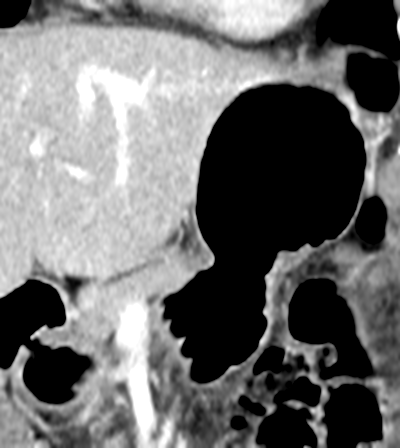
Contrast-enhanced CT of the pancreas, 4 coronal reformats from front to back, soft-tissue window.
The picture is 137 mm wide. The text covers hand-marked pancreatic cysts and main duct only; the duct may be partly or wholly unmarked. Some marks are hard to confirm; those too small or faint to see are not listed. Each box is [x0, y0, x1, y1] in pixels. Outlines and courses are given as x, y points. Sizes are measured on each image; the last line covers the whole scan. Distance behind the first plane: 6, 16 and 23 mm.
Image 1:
This plane does not pass through a cyst. The main pancreatic duct meets this plane in two places, about 2 mm in caliber. Course of the first duct segment: 108,281 123,275. The second duct segment runs through 135,270 143,267.
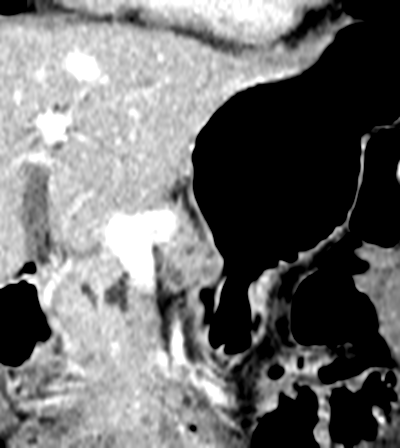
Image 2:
A cyst is seen in the pancreas; it measures about 13 x 8 mm here. Its attenuation is about 30 HU; the surrounding tissue measures about 140 HU. The main duct is cut in two separate segments on this plane, about 3 mm in diameter. Cyst at [105, 273, 128, 311]. Position of the first duct segment: (85, 289). Second duct segment: (190, 249).
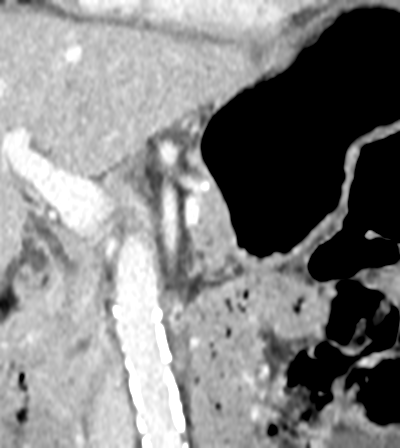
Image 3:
No pancreatic cyst is seen on this plane. The main pancreatic duct meets this plane in two places, about 3 mm in diameter. Position of the first duct segment: (82, 344). Second duct segment at (210, 242).
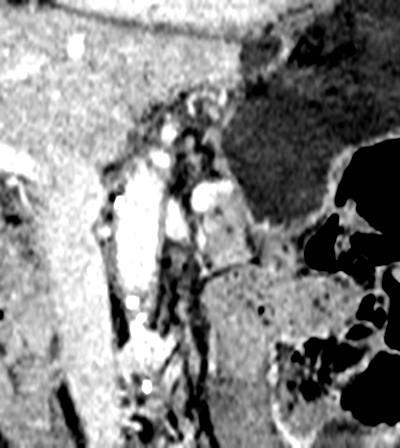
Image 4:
Pancreatic cyst, about 5 mm in this plane. The main pancreatic duct is cut across, about 2 mm wide. Position of the cyst: [211, 205, 222, 218]. Position of the main duct: (228, 229).
IMPRESSION: Two cystic lesions of the pancreas, the largest 16 mm. The main duct measures up to about 3 mm.